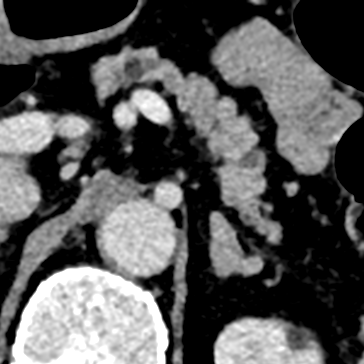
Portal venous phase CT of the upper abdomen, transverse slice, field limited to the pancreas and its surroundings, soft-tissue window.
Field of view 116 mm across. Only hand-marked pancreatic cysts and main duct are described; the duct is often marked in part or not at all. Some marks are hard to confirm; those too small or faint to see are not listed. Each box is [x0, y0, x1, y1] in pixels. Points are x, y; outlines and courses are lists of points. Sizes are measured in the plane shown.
This slice shows two cysts in the pancreas. From left to right on the picture: The first measures about 8 by 6 mm. The second is about 7 by 6 mm. The attenuation of the first is about 0 HU. The main pancreatic duct is cut across, about 3 mm wide. First cyst: [124, 58, 143, 81]. Position of the second cyst: [238, 149, 258, 167]. Main duct: (150, 64).